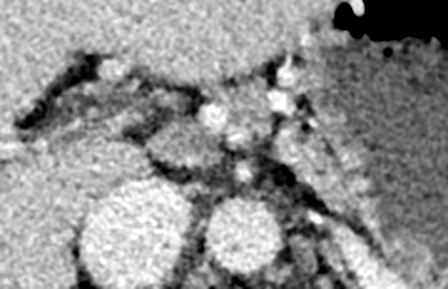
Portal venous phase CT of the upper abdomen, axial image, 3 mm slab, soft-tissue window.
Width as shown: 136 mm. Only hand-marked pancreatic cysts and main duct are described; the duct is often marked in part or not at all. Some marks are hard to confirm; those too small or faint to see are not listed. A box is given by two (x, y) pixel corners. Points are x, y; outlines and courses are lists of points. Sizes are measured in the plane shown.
Description: No pancreatic cyst is seen on this slice. The main pancreatic duct is cut across, about 3 mm in caliber. Main duct at (318, 171).
IMPRESSION: Main pancreatic duct up to about 3 mm in this view.